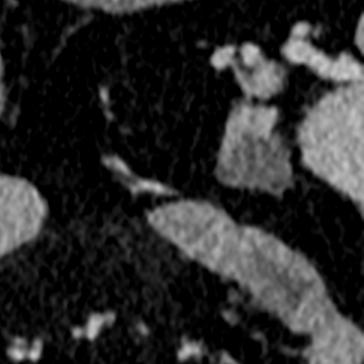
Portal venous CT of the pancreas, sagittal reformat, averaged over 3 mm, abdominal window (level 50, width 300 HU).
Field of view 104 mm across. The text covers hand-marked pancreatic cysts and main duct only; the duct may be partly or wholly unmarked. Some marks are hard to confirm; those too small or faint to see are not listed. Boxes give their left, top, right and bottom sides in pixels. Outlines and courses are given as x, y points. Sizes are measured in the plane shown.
On this image: This plane shows a cystic lesion in the pancreas, about 2.1 x 1.9 cm. It measures about 10 HU. Cyst at left=221, top=131, right=290, bottom=194.
IMPRESSION: 21 mm cystic lesion in the pancreas.